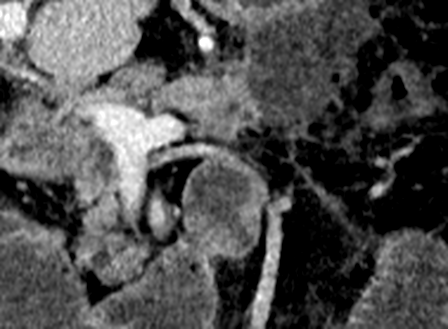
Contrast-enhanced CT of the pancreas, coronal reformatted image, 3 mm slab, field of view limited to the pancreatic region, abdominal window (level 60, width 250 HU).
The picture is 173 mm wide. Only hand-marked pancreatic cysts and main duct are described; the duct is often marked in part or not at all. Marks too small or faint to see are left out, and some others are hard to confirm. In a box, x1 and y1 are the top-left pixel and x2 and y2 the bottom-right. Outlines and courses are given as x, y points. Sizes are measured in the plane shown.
No pancreatic cyst is seen on this plane. The main duct is cut in two separate segments on this plane, 4 to 8 mm in caliber. Position of the first duct segment: (104, 156). Position of the second duct segment: (233, 106).